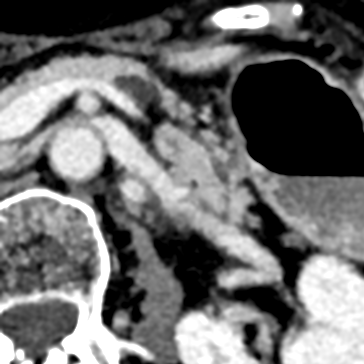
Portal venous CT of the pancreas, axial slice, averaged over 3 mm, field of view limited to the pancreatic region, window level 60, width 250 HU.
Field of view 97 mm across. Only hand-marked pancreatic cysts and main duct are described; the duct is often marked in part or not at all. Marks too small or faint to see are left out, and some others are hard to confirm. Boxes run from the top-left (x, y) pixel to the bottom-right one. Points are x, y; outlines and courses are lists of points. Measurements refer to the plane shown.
A cystic lesion is seen in the pancreas; it measures about 12 by 7 mm here. It measures about 5 HU. The main duct can be followed for about 20 mm on this slice, about 3 mm in caliber. The edge of the cyst runs through 121,76 137,76 141,78 155,89 156,97 146,106 138,105 115,84 115,79. Course of the main duct: 188,129 211,152 225,180.